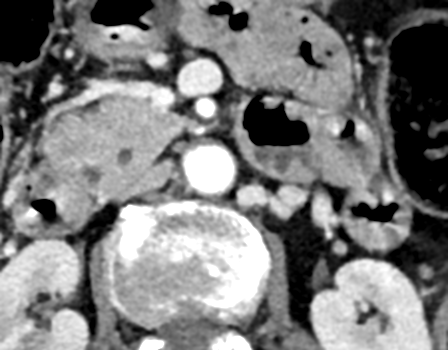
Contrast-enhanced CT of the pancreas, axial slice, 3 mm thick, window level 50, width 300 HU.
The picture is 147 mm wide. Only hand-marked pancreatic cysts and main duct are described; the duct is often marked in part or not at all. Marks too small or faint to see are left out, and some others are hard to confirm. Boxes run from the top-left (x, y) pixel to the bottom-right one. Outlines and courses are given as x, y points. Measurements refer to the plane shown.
FINDINGS: The main pancreatic duct is cut across, about 4 mm in diameter. Position of the main duct: (125, 155).
Impression: Main duct up to about 4 mm wide where seen.